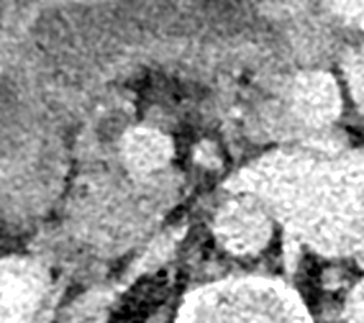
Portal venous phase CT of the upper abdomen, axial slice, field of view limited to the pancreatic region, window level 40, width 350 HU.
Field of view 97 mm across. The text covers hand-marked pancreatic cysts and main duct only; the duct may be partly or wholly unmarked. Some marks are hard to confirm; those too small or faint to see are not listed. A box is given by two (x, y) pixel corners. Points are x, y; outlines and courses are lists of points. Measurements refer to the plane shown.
FINDINGS: There is a pancreatic cystic lesion, measuring about 11 by 7 mm on this slice. Its attenuation is about 10 HU; the surrounding tissue measures about 85 HU. Cyst at (95, 109)-(128, 144).
Summary: Cystic lesion in the pancreas.